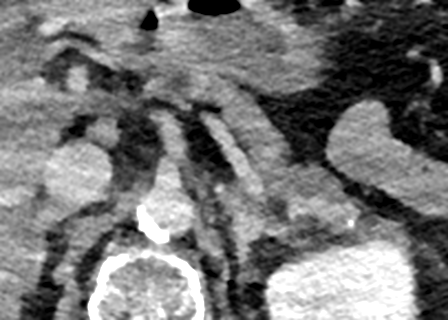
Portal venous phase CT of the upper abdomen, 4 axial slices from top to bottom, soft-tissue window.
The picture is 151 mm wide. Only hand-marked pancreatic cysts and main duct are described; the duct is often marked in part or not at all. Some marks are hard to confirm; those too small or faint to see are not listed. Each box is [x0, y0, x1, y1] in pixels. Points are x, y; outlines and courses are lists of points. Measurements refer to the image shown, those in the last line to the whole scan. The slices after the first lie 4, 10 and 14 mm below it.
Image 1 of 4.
A cyst is seen in the pancreas; it measures about 8 x 6 mm here. Cyst at [167, 71, 188, 91].
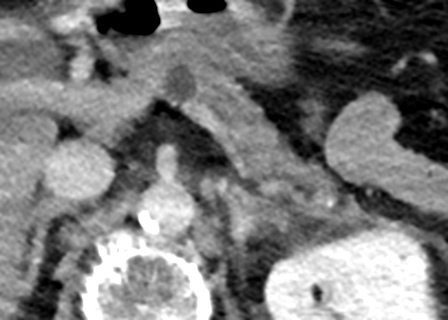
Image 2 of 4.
There is a pancreatic cyst, measuring about 14 by 11 mm on this slice. Its attenuation is about -15 HU. The main duct is cut in two separate segments on this slice, about 4 mm in caliber. Cyst at [164, 63, 196, 102]. The first duct segment runs through 204,79 230,98. Position of the second duct segment: (246, 120).
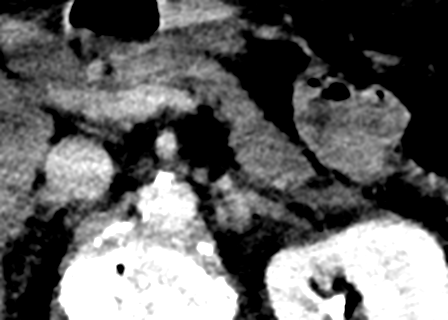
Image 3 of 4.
This slice shows a cyst in the pancreas, about 4 mm. Cyst at (185, 81).
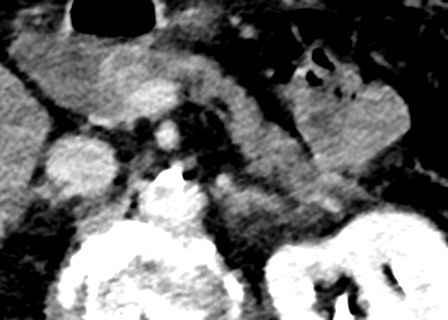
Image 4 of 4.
This slice shows a cyst in the pancreas, about 5 mm. Cyst at (153, 65).
Summary: Two pancreatic cysts; the largest measures up to 14 mm. Main pancreatic duct up to about 4 mm.